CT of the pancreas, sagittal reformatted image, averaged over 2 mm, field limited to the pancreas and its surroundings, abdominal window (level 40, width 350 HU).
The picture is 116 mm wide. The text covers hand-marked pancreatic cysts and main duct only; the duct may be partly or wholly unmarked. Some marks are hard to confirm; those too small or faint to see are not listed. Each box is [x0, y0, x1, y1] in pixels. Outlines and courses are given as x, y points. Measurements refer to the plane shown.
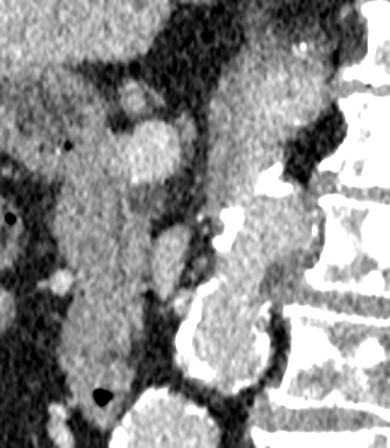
A cystic lesion is seen in the pancreas; it measures about 12 x 9 mm here. It measures about 0 HU. Cyst: [128, 180, 167, 213].